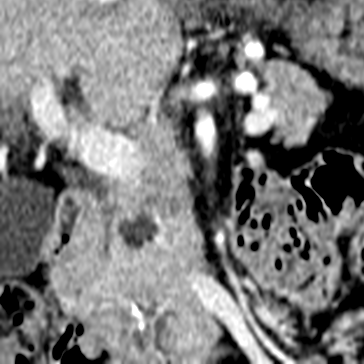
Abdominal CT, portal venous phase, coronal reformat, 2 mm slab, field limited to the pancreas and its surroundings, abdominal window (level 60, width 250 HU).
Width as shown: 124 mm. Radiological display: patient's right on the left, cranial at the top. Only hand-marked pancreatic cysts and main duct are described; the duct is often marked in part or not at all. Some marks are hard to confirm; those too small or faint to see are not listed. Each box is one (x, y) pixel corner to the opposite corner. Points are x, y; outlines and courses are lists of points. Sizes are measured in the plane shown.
Findings: Pancreatic cyst, about 1.3 x 1.1 cm in this plane. Its attenuation is about 15 HU. Cyst: (121, 214) to (155, 249).
Summary: Pancreatic cyst, up to 13 mm.